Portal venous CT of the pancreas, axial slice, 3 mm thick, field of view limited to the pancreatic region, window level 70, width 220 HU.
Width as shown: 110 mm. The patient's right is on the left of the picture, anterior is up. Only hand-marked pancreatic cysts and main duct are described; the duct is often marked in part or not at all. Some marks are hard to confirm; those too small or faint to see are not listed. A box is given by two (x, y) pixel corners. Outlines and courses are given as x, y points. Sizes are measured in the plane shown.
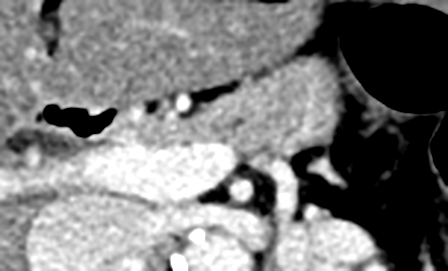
FINDINGS: No pancreatic cyst is seen on this slice. The main pancreatic duct is cut across, about 2 mm in caliber. Main duct: (236, 123).
IMPRESSION: Main pancreatic duct up to about 2 mm in this view.